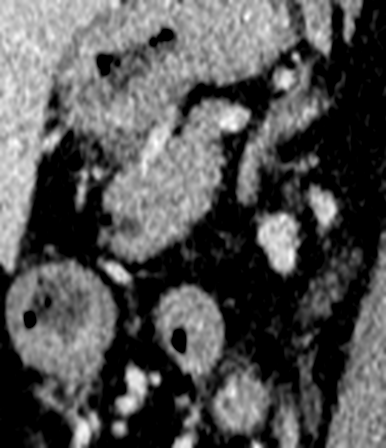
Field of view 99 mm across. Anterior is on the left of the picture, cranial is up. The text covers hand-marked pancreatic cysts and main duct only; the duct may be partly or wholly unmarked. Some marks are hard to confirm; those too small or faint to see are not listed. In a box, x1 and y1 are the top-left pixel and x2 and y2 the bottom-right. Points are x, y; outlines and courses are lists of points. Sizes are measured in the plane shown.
Abdominal CT after intravenous contrast, sagittal reformatted image, averaged over 2 mm, soft-tissue window.
Findings: A cystic lesion is seen in the pancreas; it measures about 7 x 6 mm here. The main duct crosses this plane, about 3 mm in caliber. Cyst at x1=118 y1=216 x2=139 y2=240. Main duct: (144, 207).
Summary: Pancreatic cystic lesion, up to 7 mm. Main pancreatic duct up to about 3 mm in this view.